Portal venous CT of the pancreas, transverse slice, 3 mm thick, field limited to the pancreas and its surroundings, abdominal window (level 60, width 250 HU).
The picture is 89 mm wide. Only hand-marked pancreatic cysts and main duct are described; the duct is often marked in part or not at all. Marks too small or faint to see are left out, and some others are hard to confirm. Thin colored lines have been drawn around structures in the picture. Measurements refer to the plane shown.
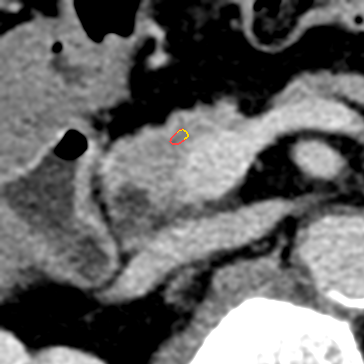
On this image: The structure outlined in yellow is a cystic lesion of the pancreas. The red outline marks the main pancreatic duct. The main duct crosses this plane, about 2 mm wide.
Impression: Main pancreatic duct up to about 2 mm in this view.